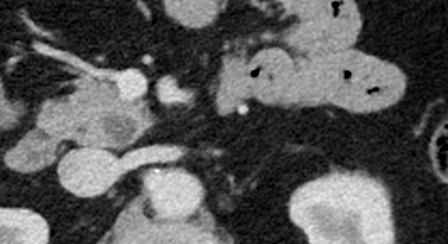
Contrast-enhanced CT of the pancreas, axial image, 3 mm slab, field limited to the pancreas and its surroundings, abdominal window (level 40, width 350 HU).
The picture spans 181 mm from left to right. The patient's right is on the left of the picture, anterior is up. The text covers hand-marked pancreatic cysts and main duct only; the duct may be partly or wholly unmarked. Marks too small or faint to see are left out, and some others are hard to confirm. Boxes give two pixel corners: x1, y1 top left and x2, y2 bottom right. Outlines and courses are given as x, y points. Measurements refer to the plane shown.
{"cysts": "There is a pancreatic cystic lesion, measuring about 1.4 x 1.1 cm on this slice.", "measurements": "Its attenuation is about 35 HU; the surrounding tissue measures about 85 HU.", "position": "Position of the cyst: x1=103 y1=113 x2=136 y2=143.", "impression": "Pancreatic cystic lesion."}